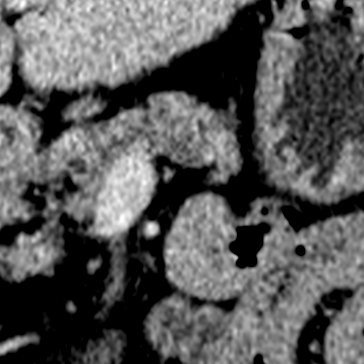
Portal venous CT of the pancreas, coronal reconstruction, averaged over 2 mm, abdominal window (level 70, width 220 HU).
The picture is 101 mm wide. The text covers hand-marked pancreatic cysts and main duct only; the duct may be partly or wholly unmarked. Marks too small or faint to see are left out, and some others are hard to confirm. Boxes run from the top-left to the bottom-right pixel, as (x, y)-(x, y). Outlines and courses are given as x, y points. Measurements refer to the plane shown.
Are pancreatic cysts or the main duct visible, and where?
Pancreatic cyst, about 7 by 5 mm in this plane. Cyst at (171, 137)-(191, 155).